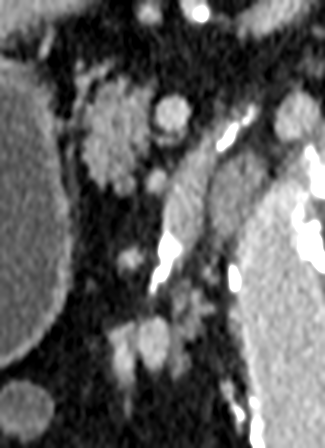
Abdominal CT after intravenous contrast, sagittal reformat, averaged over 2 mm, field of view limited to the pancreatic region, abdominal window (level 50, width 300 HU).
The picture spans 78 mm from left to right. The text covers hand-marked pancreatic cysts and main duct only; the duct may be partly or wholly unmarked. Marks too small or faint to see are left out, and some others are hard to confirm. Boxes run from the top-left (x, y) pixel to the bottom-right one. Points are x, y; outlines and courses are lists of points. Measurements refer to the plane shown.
On this image: This plane does not pass through a cyst. The main pancreatic duct is cut across, about 3 mm in diameter. Main duct: (116, 122).
IMPRESSION: Main pancreatic duct up to about 3 mm in this view.